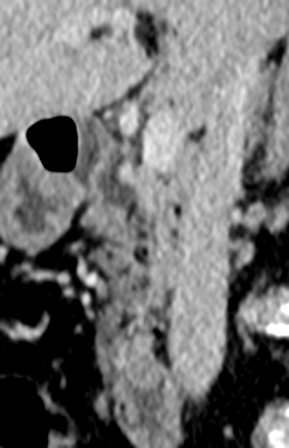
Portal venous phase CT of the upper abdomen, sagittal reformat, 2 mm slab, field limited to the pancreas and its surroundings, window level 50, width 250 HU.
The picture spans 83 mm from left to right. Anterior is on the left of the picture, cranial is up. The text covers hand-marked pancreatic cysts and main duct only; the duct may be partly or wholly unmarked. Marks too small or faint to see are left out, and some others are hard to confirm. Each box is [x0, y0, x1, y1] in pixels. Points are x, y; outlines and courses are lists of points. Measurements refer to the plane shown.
Description: Pancreatic cystic lesion, about 12 x 9 mm in this plane. It measures about 15 HU. Outline of the cyst: 111,165 117,166 119,176 133,188 133,195 122,205 113,206 105,202 103,193 97,183 99,176.
IMPRESSION: Cystic lesion in the pancreas.